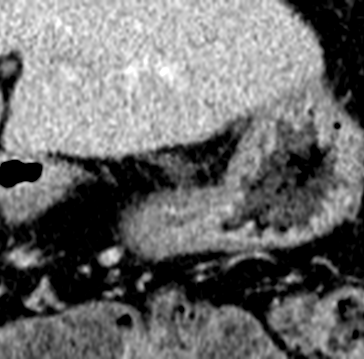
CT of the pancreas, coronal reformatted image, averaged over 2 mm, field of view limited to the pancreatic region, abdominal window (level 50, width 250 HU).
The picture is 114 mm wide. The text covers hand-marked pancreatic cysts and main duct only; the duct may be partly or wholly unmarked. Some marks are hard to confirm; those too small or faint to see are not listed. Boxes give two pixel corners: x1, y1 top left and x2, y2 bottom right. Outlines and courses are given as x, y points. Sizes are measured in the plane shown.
On this image: Pancreatic cyst, about 8 by 4 mm in this plane. Cyst at x1=167 y1=163 x2=191 y2=174.
Summary: Pancreatic cyst.